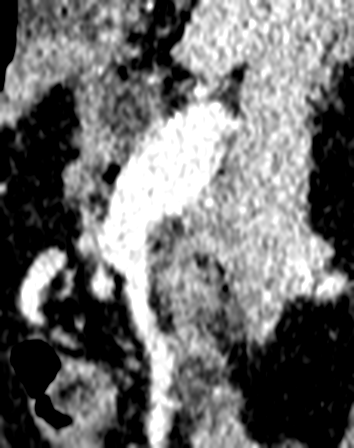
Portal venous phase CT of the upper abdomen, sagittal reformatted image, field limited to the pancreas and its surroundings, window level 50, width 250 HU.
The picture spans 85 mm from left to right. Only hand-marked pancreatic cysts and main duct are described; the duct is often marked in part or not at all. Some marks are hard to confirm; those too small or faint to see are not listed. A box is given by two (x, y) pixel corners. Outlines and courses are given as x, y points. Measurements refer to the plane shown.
A cyst is seen in the pancreas; it measures about 2.0 x 1.3 cm here. It measures about 10 HU. Outline of the cyst: (154, 66) (162, 68) (164, 72) (152, 75) (149, 78) (149, 85) (154, 94) (149, 109) (148, 122) (142, 131) (127, 140) (116, 137) (102, 124) (99, 117) (100, 104) (108, 86) (123, 81) (134, 71) (148, 70).